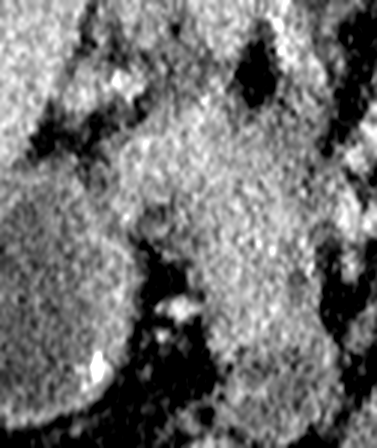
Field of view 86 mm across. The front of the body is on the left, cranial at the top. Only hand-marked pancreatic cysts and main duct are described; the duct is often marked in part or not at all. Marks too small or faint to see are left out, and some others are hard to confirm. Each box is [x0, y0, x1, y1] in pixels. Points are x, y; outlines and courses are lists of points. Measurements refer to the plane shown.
Portal venous phase CT of the upper abdomen, sagittal reformat, abdominal window (level 50, width 250 HU).
{"cysts": "Pancreatic cyst, about 15 by 7 mm in this plane.", "position": "The edge of the cyst runs through 148,200 159,204 171,203 175,208 167,222 180,226 190,225 197,234 197,239 192,241 187,237 169,236 166,223 155,223 138,228 138,216 143,204.", "impression": "Pancreatic cyst."}